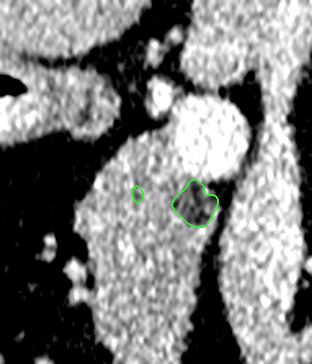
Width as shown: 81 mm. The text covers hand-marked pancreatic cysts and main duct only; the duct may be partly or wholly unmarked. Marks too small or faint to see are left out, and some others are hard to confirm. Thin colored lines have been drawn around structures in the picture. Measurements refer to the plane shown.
CT of the pancreas, sagittal reconstruction, soft-tissue window.
Description: The structures outlined in green are cystic lesions of the pancreas. This plane shows two cysts in the pancreas. They are listed from left to right on the picture. The first is about 4 mm. The second measures about 12 by 11 mm. The attenuation of the second is about 0 HU.
IMPRESSION: Two cystic lesions of the pancreas on this image.